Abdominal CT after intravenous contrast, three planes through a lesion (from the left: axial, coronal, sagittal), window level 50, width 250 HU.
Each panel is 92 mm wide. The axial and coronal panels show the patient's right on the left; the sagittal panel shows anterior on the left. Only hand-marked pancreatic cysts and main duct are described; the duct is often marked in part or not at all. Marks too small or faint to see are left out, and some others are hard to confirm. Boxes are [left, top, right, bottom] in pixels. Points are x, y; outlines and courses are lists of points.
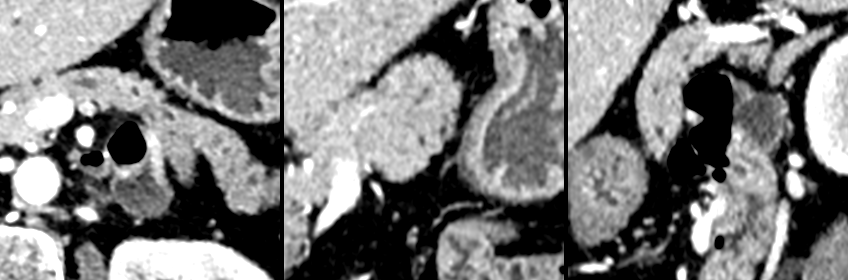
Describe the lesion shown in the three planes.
All three panels show a cyst in the pancreas. On these planes it measures about 3 mm transverse, 3 mm anteroposterior and 4 mm craniocaudal. The main pancreatic duct is visible on the axial, coronal and sagittal panels, about 2 mm in caliber. Cyst on the axial panel at (135, 92). Cyst on the coronal panel at (421, 138). Position of the cyst on the sagittal panel: (659, 129).